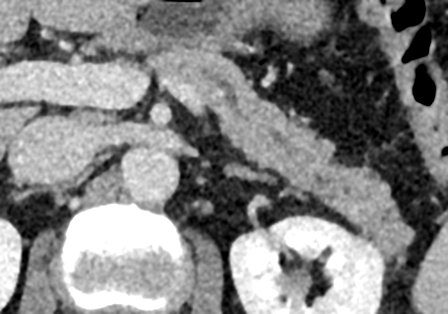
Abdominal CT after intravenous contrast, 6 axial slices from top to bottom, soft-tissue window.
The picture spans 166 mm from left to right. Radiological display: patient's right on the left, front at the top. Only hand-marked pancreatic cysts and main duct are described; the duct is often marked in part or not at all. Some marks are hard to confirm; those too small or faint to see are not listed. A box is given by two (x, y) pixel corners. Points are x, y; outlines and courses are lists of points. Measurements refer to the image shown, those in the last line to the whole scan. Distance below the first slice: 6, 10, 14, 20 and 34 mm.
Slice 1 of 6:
Pancreatic cystic lesion, about 3 mm in this plane. The main duct is cut in five separate segments on this slice, about 3 mm in diameter. Cyst at (347, 190). Course of the first duct segment: (223, 83) (233, 103). Second duct segment at (238, 112). Position of the third duct segment: (277, 136). Fourth duct segment at (289, 152). Position of the fifth duct segment: (319, 179).
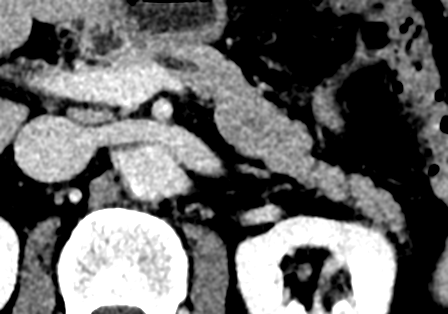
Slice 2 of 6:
A 15 mm stretch of the main pancreatic duct lies in the plane, about 5 mm in caliber. Course of the main duct: (157, 57) (178, 65) (192, 67).
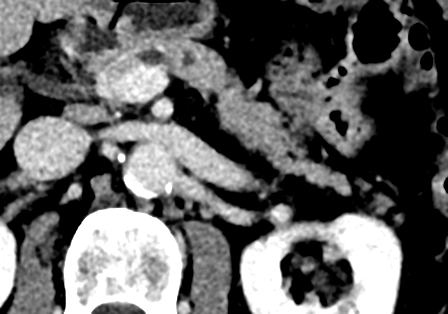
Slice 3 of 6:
This slice shows a cystic lesion in the pancreas, about 5 mm. The main duct crosses this plane, about 5 mm wide. Position of the cyst: (182, 52)-(193, 65). Position of the main duct: (153, 56).
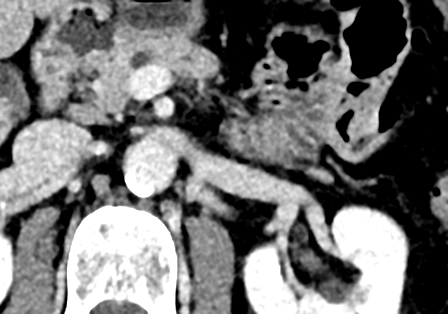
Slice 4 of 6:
The main duct crosses this plane, about 5 mm wide. Main duct at (150, 53).
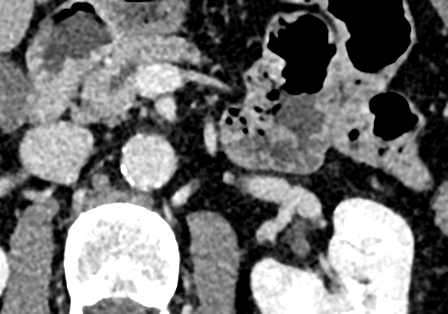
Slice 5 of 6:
No pancreatic cyst is seen on this slice. The main pancreatic duct runs in this plane for about 13 mm, about 4 mm in diameter. The main duct runs through (113, 84) (130, 67).
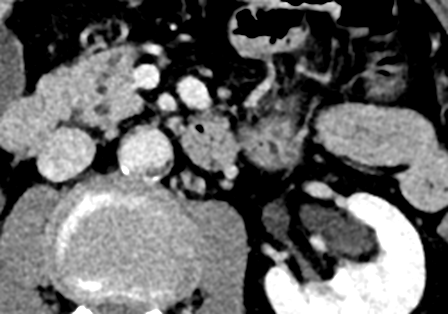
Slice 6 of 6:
A cystic lesion is seen in the pancreas; it measures about 6 x 4 mm here. Cyst: (94, 104)-(109, 114).
Summary: Three pancreatic cysts; the largest measures up to 10 mm. Main pancreatic duct up to about 5 mm.